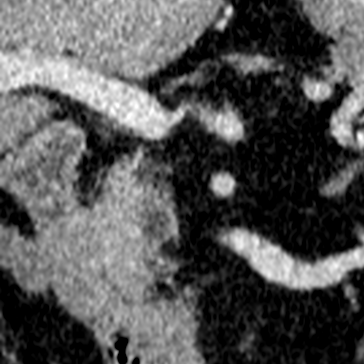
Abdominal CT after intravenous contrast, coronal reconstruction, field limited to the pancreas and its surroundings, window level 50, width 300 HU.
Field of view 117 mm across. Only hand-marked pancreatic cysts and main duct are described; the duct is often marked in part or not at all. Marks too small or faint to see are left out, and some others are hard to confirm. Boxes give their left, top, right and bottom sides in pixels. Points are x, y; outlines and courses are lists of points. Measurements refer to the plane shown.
FINDINGS: There is a pancreatic cystic lesion, measuring about 12 by 10 mm on this plane. Cyst: left=139, top=205, right=169, bottom=239.
IMPRESSION: Cystic lesion in the pancreas.